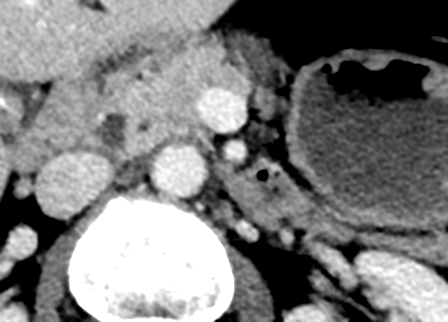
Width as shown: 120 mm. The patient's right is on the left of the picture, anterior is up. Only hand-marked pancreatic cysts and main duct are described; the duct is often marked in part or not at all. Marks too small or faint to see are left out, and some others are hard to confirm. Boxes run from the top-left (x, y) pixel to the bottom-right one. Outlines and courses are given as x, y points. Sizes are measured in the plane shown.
CT of the pancreas, axial image, 3 mm thick, soft-tissue window.
Description: This slice does not pass through a cyst. The main pancreatic duct is cut across, about 3 mm in diameter. Main duct at (143, 126).
IMPRESSION: Main pancreatic duct up to about 3 mm in this view.